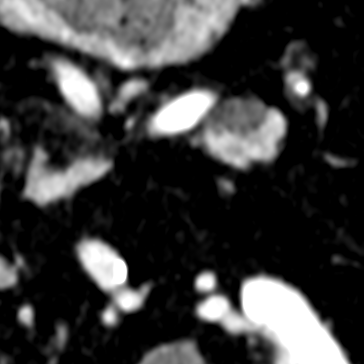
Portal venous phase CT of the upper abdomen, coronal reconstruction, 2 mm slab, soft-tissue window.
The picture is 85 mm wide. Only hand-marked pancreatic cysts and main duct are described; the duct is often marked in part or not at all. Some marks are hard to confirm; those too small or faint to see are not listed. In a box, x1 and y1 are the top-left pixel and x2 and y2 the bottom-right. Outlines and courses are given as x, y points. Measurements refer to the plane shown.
A cyst is seen in the pancreas; it measures about 15 x 11 mm here. Its attenuation is about 20 HU. Cyst: x1=204 y1=88 x2=265 y2=136.